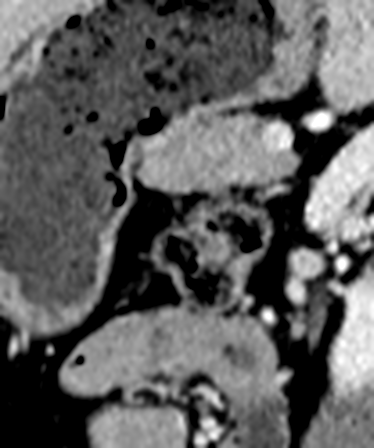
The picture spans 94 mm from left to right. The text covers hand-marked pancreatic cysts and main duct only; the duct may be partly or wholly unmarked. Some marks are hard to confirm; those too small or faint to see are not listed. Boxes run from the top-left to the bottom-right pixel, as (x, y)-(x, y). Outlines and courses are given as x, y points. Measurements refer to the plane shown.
Contrast-enhanced CT of the pancreas, sagittal reconstruction, averaged over 3 mm, abdominal window (level 60, width 250 HU).
No pancreatic cyst is seen on this plane. The main pancreatic duct is cut across, about 2 mm wide. Main duct at (224, 160).